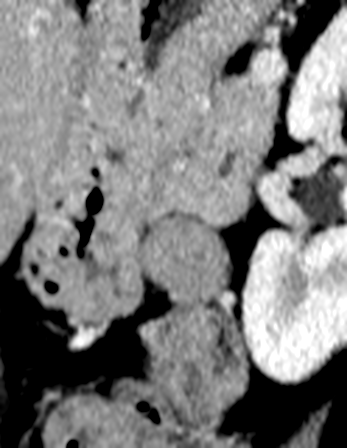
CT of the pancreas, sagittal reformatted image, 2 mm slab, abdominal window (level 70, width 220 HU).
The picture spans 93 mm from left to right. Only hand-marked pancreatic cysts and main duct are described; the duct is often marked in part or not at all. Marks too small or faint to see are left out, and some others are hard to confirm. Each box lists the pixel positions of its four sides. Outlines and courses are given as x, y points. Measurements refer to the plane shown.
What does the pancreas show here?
This plane does not pass through a cyst. The main pancreatic duct is cut across, about 3 mm wide. Main duct: (226, 166).